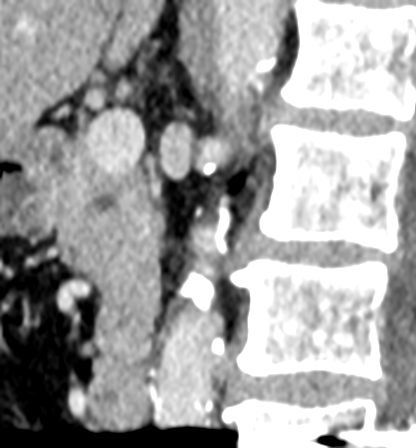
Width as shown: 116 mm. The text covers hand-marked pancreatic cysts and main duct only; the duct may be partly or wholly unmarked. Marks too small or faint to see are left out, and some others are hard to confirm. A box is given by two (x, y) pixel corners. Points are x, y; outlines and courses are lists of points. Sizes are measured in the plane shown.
Portal venous CT of the pancreas, sagittal reconstruction, averaged over 2 mm, soft-tissue window.
On this image: The main duct crosses this plane, about 4 mm in diameter. Main duct: (101, 204).
IMPRESSION: Main duct up to about 4 mm wide where seen.